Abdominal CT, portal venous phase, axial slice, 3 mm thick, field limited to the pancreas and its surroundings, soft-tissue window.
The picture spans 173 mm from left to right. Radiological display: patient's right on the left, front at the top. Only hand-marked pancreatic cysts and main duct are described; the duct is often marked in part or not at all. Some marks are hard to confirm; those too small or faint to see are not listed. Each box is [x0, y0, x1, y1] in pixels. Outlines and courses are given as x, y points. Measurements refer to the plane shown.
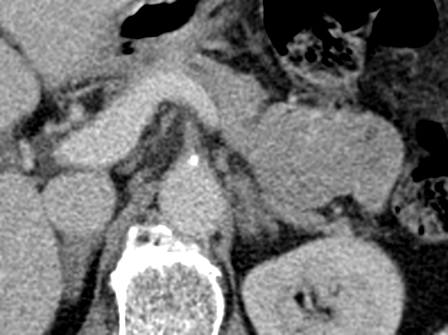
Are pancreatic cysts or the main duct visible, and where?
No pancreatic cyst is seen on this slice. The main pancreatic duct is cut across, about 3 mm in caliber. Main duct at (194, 66).